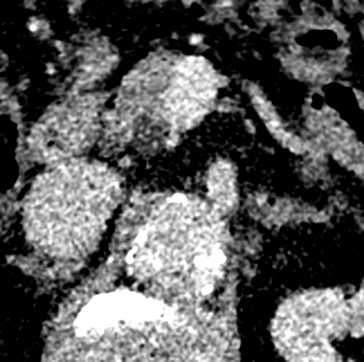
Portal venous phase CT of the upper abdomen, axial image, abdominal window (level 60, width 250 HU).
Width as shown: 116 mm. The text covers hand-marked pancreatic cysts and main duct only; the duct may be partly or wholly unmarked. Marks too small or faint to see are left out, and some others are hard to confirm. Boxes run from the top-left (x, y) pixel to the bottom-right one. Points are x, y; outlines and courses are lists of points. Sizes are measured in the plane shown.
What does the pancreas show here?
This slice shows a cystic lesion in the pancreas, about 1.4 x 1.3 cm. Its attenuation is about 10 HU. Outline of the cyst: 140,114 152,121 162,120 168,126 169,133 164,145 162,149 155,154 144,155 138,152 133,145 133,127 136,117.